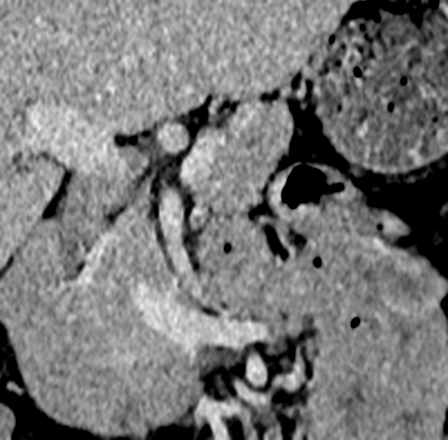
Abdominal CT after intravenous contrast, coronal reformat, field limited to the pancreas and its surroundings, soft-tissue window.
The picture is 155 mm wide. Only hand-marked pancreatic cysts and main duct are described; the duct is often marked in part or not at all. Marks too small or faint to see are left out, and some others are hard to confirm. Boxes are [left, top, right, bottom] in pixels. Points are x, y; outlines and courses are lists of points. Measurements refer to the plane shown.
This plane does not pass through a cyst. The main pancreatic duct is cut across, about 2 mm in diameter. Main duct: (253, 141).